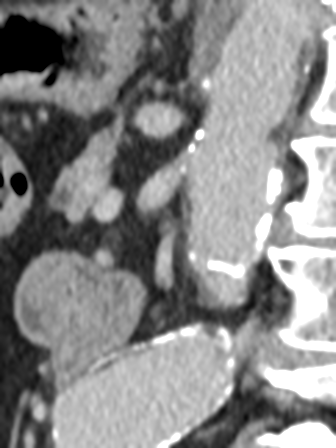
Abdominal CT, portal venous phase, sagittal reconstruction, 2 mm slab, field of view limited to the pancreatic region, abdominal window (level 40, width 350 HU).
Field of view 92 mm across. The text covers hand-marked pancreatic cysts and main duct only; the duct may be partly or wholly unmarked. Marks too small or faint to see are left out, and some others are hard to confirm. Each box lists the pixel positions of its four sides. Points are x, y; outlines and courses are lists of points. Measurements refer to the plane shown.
This plane shows a cyst in the pancreas, about 8 x 6 mm. Cyst: left=51, top=185, right=72, bottom=210.